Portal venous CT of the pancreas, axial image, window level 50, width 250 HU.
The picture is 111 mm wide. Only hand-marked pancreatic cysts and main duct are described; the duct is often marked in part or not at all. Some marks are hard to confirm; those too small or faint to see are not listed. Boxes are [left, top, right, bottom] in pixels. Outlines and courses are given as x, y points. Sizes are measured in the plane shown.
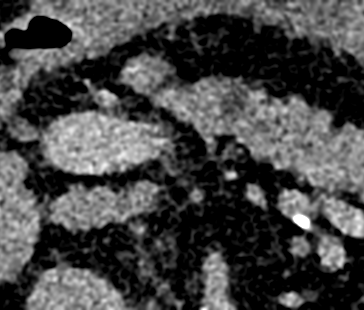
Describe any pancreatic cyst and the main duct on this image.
A cystic lesion is seen in the pancreas; it measures about 11 x 8 mm here. Its attenuation is about 0 HU. Cyst: [219, 88, 246, 117].